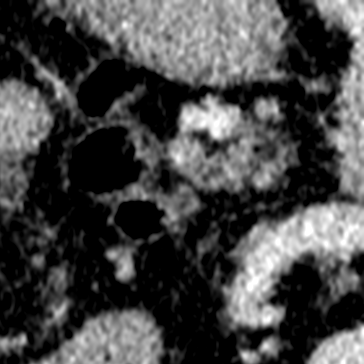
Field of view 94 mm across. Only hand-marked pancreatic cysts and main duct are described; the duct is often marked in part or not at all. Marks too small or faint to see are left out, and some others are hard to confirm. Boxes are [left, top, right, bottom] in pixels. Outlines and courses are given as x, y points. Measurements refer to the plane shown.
CT of the pancreas, sagittal reconstruction, 2 mm slab, field limited to the pancreas and its surroundings, soft-tissue window.
There is a pancreatic cystic lesion, measuring about 10 x 6 mm on this plane. The edge of the cyst runs through 258,132 274,140 276,149 272,157 260,169 255,170 251,158.